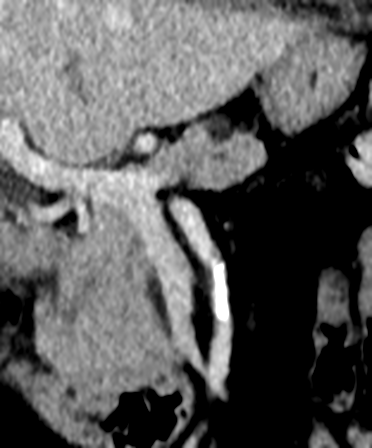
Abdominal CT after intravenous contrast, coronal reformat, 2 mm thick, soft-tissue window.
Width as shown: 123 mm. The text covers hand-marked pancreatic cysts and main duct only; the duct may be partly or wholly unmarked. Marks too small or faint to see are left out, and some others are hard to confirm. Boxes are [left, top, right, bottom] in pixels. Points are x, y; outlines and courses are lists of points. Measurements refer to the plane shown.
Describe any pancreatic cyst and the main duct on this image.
Pancreatic cystic lesion, about 10 by 9 mm in this plane. It measures about 5 HU. The distance from it to the main pancreatic duct is about 3 mm. The main duct crosses this plane, about 2 mm in caliber. Outline of the cyst: 213,115 225,115 229,118 229,125 233,133 224,142 215,143 209,138 207,130. Main duct at (220, 156).